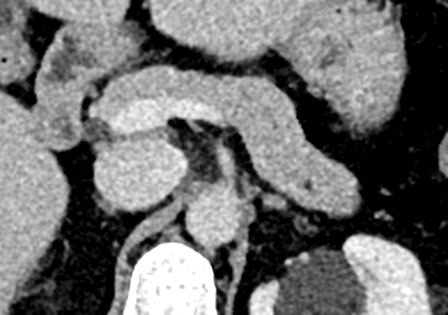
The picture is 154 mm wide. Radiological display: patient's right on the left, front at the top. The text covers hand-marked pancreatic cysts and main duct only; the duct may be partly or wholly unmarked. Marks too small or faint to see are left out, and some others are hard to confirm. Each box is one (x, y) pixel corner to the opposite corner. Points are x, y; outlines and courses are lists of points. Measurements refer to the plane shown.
CT of the pancreas, transverse slice, field limited to the pancreas and its surroundings, soft-tissue window.
On this image: A cystic lesion is seen in the pancreas; it measures about 4 mm here. Cyst at (307, 184).
IMPRESSION: Cystic lesion in the pancreas.